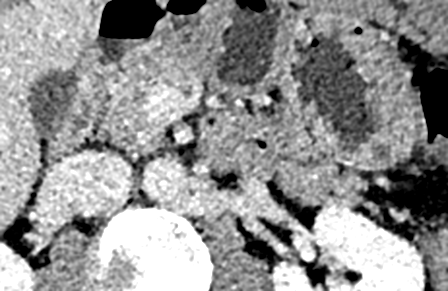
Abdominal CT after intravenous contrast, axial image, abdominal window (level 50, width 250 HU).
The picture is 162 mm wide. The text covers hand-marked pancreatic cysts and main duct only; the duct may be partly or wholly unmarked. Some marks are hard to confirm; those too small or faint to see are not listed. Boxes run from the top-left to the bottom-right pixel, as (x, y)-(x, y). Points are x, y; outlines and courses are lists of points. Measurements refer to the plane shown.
The main pancreatic duct is cut across, about 3 mm in diameter. Position of the main duct: (140, 95).